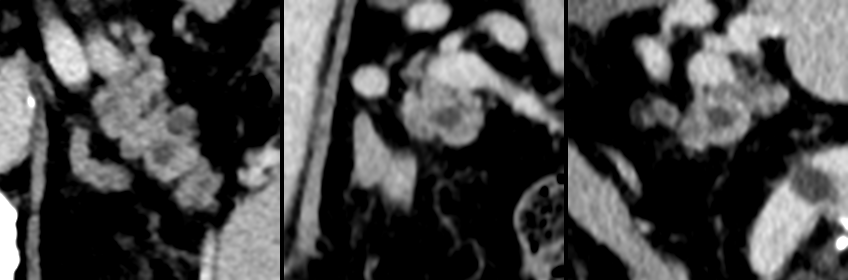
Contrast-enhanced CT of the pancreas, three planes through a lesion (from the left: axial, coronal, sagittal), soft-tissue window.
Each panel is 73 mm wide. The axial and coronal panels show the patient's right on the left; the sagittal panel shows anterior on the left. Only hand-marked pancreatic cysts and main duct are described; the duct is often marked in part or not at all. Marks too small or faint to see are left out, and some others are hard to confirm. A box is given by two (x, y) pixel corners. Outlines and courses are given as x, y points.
Pancreatic cystic lesion, seen in three planes. Dimensions on these planes: 7 (transverse) x 7 (AP) x 5 (craniocaudal) mm. One further cystic lesion is also in view. Cyst on the axial panel at (150, 140)-(174, 164). Cyst on the coronal panel: (432, 114)-(459, 131). Position of the cyst on the sagittal panel: (708, 114)-(732, 131).